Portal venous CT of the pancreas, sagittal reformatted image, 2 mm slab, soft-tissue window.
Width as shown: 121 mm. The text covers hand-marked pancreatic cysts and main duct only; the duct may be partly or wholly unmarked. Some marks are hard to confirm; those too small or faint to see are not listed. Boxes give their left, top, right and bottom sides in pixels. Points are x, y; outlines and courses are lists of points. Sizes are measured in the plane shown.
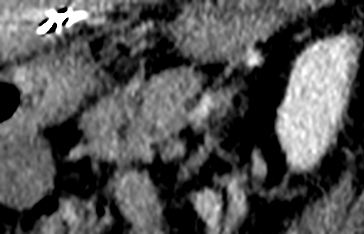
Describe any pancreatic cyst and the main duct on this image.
There is a pancreatic cystic lesion, measuring about 5 mm on this plane. Cyst: left=118, top=126, right=124, bottom=140.